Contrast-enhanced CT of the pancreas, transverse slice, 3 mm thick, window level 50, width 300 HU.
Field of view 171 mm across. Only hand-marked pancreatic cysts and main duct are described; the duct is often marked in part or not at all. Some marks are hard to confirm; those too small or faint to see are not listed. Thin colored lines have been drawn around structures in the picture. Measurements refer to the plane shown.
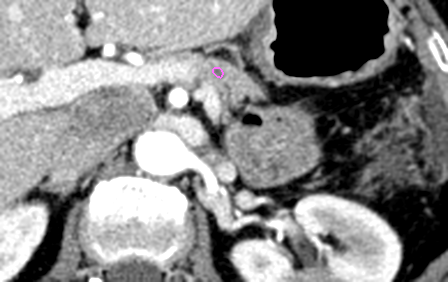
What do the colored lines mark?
The pink outline marks the main pancreatic duct. No pancreatic cyst is seen on this slice. The main duct crosses this plane, about 2 mm in caliber.